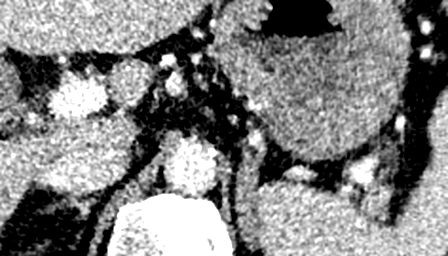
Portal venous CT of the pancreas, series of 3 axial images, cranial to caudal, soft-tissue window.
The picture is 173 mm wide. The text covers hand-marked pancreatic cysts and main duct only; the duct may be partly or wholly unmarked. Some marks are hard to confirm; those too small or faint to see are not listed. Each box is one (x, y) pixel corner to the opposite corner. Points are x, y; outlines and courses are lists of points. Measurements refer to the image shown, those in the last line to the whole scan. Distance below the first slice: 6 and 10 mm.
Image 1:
A cystic lesion is seen in the pancreas; it measures about 11 by 7 mm here. Position of the cyst: (370, 136) to (394, 159).
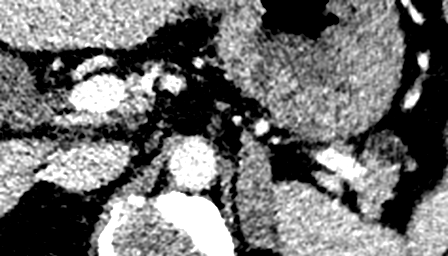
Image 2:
Pancreatic cystic lesion, about 17 x 14 mm in this plane. Cyst at (365, 131) to (407, 165).
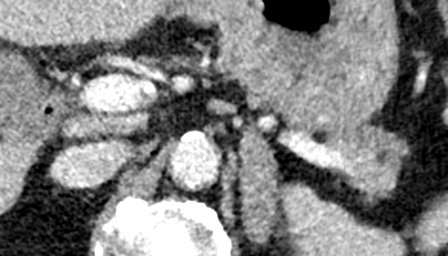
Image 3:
This slice shows a cystic lesion in the pancreas, about 7 by 5 mm. Position of the cyst: (376, 149) to (390, 163).
Summary: Pancreatic cystic lesion, up to 17 mm.